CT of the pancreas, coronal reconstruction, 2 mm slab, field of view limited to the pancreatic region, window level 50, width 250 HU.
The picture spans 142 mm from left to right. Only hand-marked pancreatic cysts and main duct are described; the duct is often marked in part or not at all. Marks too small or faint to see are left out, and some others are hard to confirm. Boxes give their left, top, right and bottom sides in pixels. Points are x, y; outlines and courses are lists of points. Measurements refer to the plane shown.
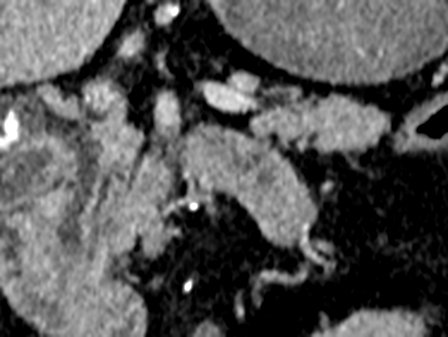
No pancreatic cyst is seen on this plane. The main pancreatic duct is cut across, about 2 mm in diameter. Main duct: (102, 198).